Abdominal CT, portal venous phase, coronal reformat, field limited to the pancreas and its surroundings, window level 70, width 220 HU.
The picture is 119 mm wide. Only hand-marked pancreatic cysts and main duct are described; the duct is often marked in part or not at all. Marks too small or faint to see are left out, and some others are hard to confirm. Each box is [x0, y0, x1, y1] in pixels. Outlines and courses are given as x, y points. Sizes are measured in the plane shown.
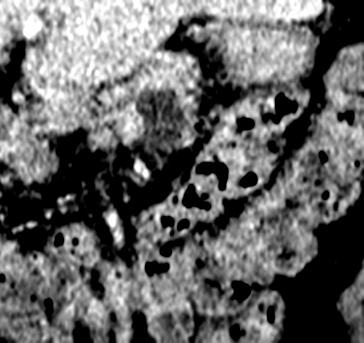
FINDINGS: A cyst is seen in the pancreas; it measures about 23 x 19 mm here. It measures about 15 HU. The main duct can be followed for about 15 mm on this plane, about 3 mm wide. Position of the cyst: [135, 87, 186, 150]. The main duct runs through 93,113 125,101.
Summary: 23 mm cyst in the pancreas. Main duct up to about 3 mm wide where seen.